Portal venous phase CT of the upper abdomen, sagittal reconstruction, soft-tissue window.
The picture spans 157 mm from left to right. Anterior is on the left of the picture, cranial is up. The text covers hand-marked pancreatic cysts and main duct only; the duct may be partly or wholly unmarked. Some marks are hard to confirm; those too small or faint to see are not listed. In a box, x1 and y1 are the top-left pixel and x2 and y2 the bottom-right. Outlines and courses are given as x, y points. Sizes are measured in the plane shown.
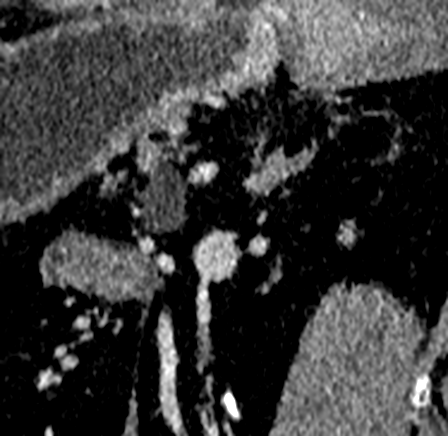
Description: There is a pancreatic cystic lesion, measuring about 26 by 16 mm on this plane. Its attenuation is about 5 HU. Position of the cyst: x1=142 y1=163 x2=185 y2=235.
Impression: Pancreatic cystic lesion, up to 26 mm.